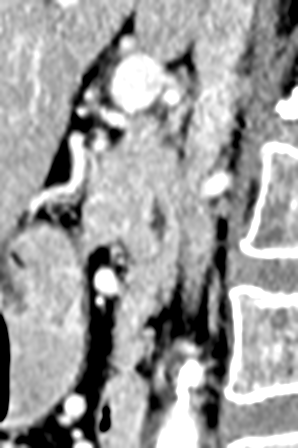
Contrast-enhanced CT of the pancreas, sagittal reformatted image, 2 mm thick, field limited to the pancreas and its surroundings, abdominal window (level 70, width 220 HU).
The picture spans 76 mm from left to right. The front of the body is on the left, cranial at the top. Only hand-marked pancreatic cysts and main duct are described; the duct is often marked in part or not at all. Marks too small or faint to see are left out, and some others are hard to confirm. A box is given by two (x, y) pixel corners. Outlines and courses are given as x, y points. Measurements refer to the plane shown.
No pancreatic cyst is seen on this plane. The main pancreatic duct is cut across, about 3 mm in caliber. Main duct at (158, 222).